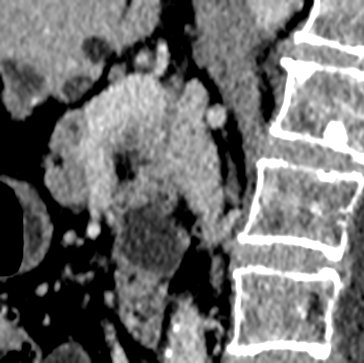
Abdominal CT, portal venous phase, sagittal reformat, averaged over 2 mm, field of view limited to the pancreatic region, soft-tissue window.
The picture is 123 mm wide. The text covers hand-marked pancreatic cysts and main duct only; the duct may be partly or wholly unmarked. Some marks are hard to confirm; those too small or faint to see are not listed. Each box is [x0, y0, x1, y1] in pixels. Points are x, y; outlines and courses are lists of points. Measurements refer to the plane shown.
Findings: Two pancreatic cysts are seen on this plane. From left to right on the picture: The first measures about 6 by 4 mm. The second is about 2.7 x 2.1 cm. The first lies about 8 mm from the main duct. The attenuation of the second is about 10 HU. The main duct crosses this plane, about 3 mm in diameter. First cyst: [52, 153, 62, 169]. Position of the second cyst: [120, 193, 182, 272]. Main duct at (74, 128).
Conclusion: Two cystic lesions of the pancreas on this image. Main duct up to about 3 mm wide where seen.